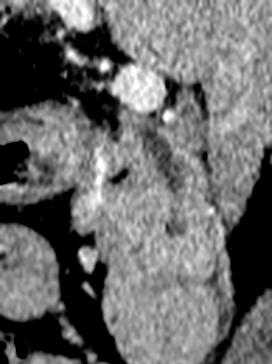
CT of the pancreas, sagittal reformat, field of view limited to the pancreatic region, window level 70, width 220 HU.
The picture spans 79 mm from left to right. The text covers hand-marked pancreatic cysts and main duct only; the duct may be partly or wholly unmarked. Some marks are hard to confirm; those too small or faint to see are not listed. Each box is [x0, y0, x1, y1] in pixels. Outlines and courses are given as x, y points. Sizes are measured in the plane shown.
There is a pancreatic cyst, measuring about 7 by 3 mm on this plane. The main pancreatic duct is cut across, about 4 mm in diameter. Position of the cyst: [109, 167, 128, 185]. Position of the main duct: (173, 227).